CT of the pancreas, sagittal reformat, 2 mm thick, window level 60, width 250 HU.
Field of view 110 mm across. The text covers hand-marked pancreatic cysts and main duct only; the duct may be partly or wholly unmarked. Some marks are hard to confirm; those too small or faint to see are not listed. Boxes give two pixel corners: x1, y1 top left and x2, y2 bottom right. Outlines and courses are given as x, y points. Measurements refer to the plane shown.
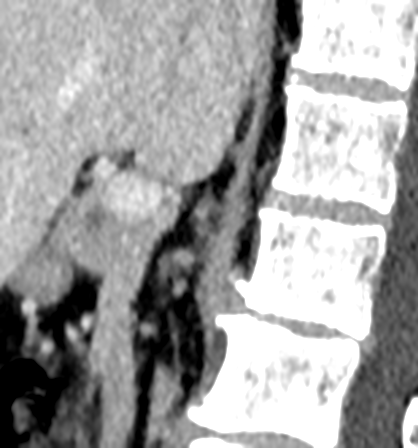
Description: No pancreatic cyst is seen on this plane. The main duct crosses this plane, about 4 mm in caliber. Main duct at (94, 218).
Summary: Main duct up to about 4 mm wide where seen.